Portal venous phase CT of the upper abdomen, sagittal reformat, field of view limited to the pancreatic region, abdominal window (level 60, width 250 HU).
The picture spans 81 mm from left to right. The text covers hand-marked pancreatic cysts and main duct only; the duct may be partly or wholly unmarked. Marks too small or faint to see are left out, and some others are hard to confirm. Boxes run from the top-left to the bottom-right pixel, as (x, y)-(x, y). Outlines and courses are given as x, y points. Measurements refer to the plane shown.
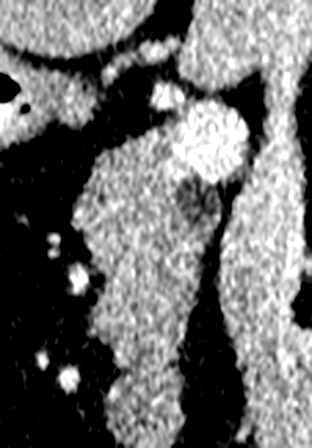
Pancreatic cystic lesion, about 14 x 10 mm in this plane. It measures about 10 HU. Cyst: (176, 176)-(215, 228).